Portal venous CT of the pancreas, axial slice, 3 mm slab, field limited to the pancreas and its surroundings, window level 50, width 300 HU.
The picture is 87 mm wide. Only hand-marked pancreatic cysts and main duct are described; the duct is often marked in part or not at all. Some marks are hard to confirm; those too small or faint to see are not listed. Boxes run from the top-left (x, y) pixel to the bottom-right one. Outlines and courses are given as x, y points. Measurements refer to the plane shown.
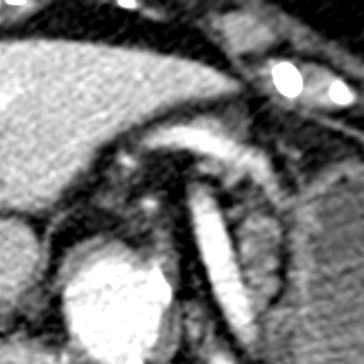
On this image: Pancreatic cystic lesion, about 7 x 6 mm in this plane. Cyst: (222, 107) to (244, 134).
Impression: Pancreatic cystic lesion.